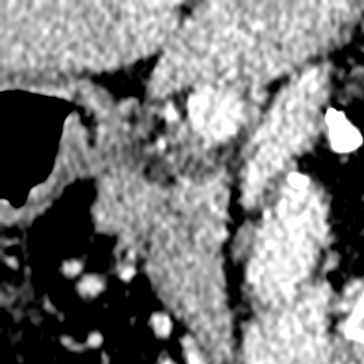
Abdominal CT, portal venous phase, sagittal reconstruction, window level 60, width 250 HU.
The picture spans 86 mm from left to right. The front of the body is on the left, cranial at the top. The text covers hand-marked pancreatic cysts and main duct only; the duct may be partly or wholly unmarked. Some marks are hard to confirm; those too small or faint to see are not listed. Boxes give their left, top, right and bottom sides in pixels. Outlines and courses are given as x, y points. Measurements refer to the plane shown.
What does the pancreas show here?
Pancreatic cystic lesion, about 15 by 7 mm in this plane. Its attenuation is about 10 HU; the surrounding tissue measures about 70 HU. The main duct can be followed for about 12 mm on this plane, about 3 mm in diameter. Outline of the cyst: (134, 140) (141, 141) (146, 148) (156, 152) (162, 162) (172, 171) (175, 180) (169, 188) (160, 187) (135, 170) (125, 149) (126, 145). Course of the main duct: (167, 205) (190, 232).